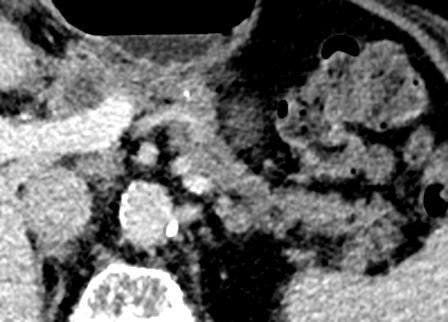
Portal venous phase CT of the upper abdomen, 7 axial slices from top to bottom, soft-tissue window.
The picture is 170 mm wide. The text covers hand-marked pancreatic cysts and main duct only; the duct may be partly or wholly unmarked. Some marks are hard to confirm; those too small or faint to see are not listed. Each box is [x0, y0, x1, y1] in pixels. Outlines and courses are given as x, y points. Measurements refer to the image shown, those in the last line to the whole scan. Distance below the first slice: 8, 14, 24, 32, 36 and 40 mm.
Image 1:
This slice shows a cystic lesion in the pancreas, about 1.9 x 1.5 cm. It measures about 35 HU. Cyst: [63, 68, 104, 111].
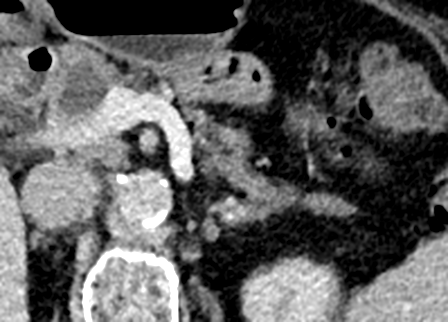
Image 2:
Pancreatic cystic lesion, about 23 by 17 mm in this plane. Position of the cyst: [58, 57, 107, 115].
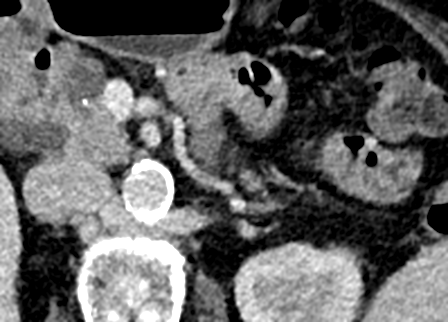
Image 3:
There is a pancreatic cystic lesion, measuring about 1.6 x 1.5 cm on this slice. The main pancreatic duct is cut across, about 4 mm in diameter. Position of the cyst: [64, 63, 103, 102]. Main duct at (84, 112).
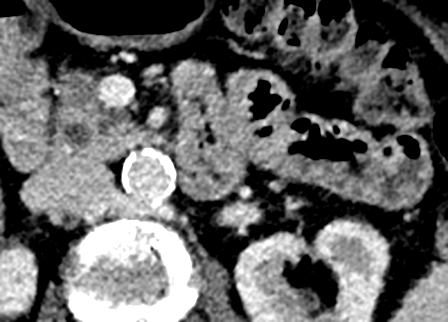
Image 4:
No pancreatic cyst is seen on this slice. The main duct crosses this plane, about 4 mm wide. Main duct: (102, 127).
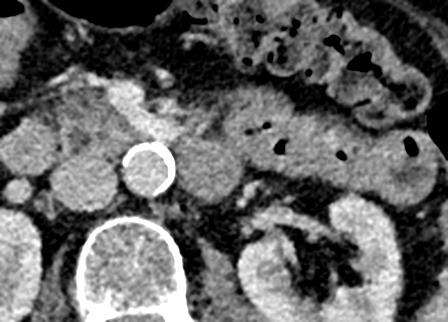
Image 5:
No pancreatic cyst is seen on this slice. The main duct crosses this plane, about 4 mm wide. Position of the main duct: (100, 135).
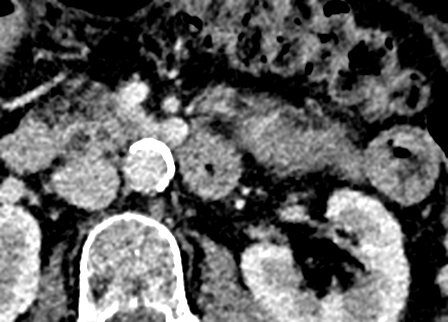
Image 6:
No pancreatic cyst is seen on this slice. The main duct crosses this plane, about 5 mm in diameter. Position of the main duct: (102, 134).
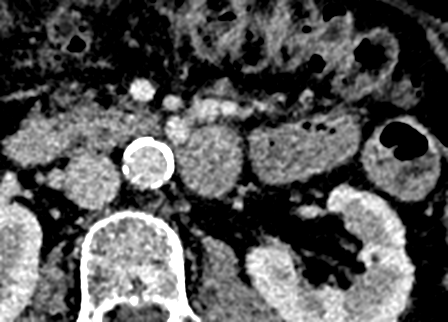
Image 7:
No pancreatic cyst is seen on this slice. The main pancreatic duct is cut across, about 5 mm wide. Main duct at (104, 133).
Conclusion: One cystic lesion in the pancreas, 27 mm.